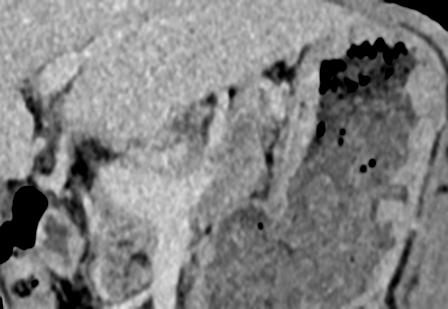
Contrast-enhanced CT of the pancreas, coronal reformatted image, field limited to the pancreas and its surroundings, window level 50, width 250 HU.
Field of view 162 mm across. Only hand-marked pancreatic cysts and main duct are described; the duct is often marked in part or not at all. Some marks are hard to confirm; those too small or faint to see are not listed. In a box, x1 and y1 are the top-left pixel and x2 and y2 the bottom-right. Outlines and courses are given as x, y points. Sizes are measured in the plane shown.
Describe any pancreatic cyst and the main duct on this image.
No pancreatic cyst is seen on this plane. The main duct crosses this plane, about 2 mm wide. Main duct at (129, 226).